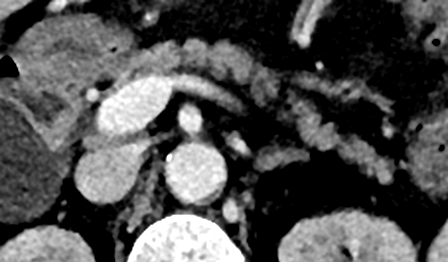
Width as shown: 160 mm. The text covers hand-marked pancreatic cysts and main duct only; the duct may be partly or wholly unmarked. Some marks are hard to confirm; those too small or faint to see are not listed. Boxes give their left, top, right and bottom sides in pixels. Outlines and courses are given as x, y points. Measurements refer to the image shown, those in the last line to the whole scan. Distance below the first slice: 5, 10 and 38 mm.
Portal venous CT of the pancreas, series of 4 axial images, cranial to caudal, soft-tissue window.
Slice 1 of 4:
The main pancreatic duct is cut across, about 3 mm wide. Main duct at (136, 71).
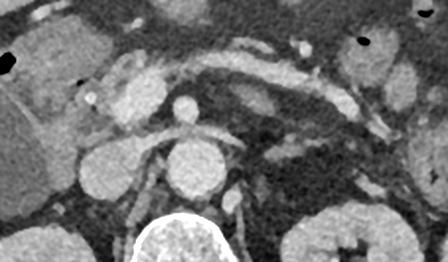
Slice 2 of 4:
Pancreatic cystic lesion, about 4 mm in this plane. The main duct crosses this plane, about 3 mm in diameter. Cyst: (128, 63). Position of the main duct: (120, 83).
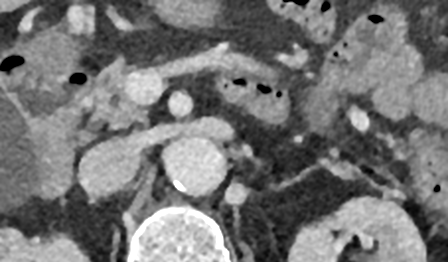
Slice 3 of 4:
A cystic lesion is seen in the pancreas; it measures about 4 mm here. The main duct crosses this plane, about 3 mm wide. Position of the cyst: (106, 79). Position of the main duct: (114, 100).
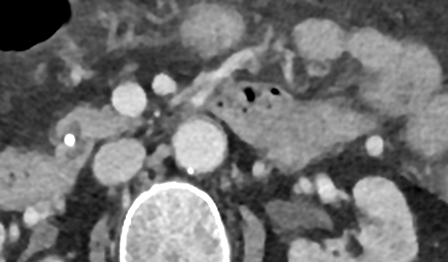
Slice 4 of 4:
This slice shows a cystic lesion in the pancreas, about 5 mm. The main pancreatic duct is cut across, about 4 mm in caliber. Position of the cyst: left=69, top=122, right=80, bottom=135. Position of the main duct: (82, 145).
Conclusion: Three pancreatic cysts; the largest measures up to 12 mm. Main pancreatic duct up to about 4 mm.